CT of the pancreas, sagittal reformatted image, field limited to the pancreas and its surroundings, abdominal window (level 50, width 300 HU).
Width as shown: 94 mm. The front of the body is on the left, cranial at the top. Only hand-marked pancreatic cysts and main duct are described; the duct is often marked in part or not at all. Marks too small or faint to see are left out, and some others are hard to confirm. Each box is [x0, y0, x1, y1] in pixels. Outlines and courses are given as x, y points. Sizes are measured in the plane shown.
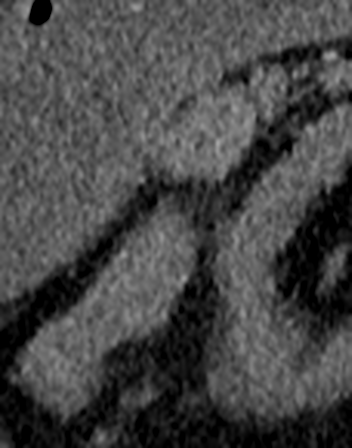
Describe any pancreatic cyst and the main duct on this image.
This plane does not pass through a cyst. The main duct crosses this plane, about 2 mm wide. Main duct: (203, 138).